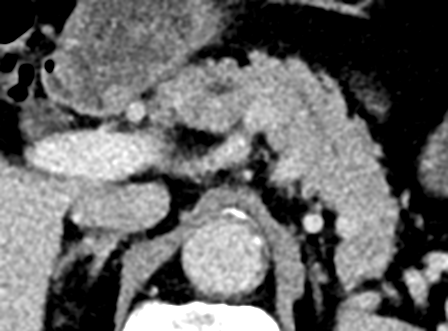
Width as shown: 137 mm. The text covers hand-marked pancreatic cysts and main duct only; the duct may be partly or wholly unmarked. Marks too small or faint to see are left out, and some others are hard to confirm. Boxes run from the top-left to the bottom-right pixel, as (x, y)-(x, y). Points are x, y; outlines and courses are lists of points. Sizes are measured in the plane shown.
Portal venous CT of the pancreas, transverse slice, 3 mm slab, abdominal window (level 50, width 250 HU).
- Cysts: No pancreatic cyst is seen on this slice.
- Main duct: The main pancreatic duct meets this plane in three places, 2 to 5 mm in caliber.
- Position: First duct segment: (218, 88). Course of the second duct segment: (301, 95) (311, 112). Position of the third duct segment: (318, 125).
- Impression: Main duct up to about 5 mm wide where seen.